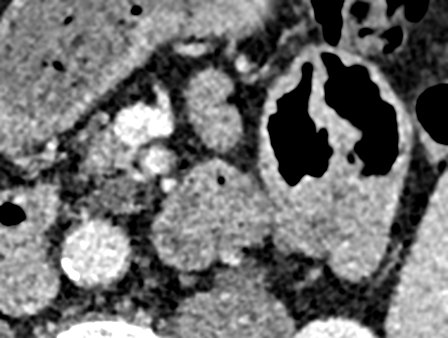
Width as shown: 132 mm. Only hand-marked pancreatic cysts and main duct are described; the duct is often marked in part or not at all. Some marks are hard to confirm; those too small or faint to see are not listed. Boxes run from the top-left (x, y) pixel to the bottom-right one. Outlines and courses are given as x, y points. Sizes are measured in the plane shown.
Contrast-enhanced CT of the pancreas, transverse slice, field limited to the pancreas and its surroundings, soft-tissue window.
On this image: Pancreatic cyst, about 13 x 9 mm in this plane. It measures about 15 HU. The edge of the cyst runs through 118,178 129,179 138,183 144,190 143,199 120,207 107,204 102,195 103,187 111,180.
Summary: Pancreatic cyst, up to 13 mm.